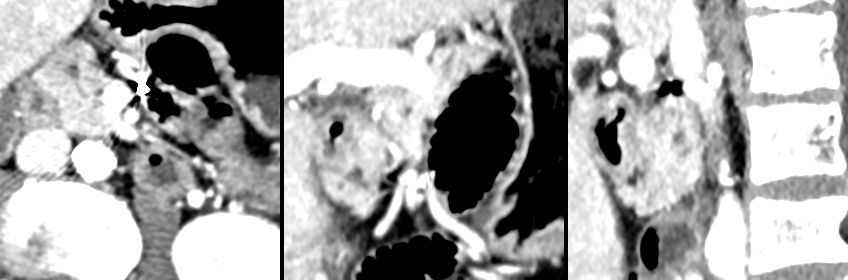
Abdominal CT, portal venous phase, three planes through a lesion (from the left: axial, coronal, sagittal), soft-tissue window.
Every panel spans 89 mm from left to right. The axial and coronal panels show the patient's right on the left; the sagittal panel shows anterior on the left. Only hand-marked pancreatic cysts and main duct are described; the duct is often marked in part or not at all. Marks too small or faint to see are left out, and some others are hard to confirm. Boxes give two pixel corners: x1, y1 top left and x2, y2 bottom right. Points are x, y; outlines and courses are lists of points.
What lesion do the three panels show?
The three planes cross in a pancreatic cystic lesion. On these planes it measures about 6 mm transverse, 6 mm anteroposterior and 7 mm craniocaudal. The main duct can be seen on the coronal panel, about 2 mm in diameter. Position of the cyst on the axial panel: x1=64 y1=62 x2=77 y2=76. Position of the cyst on the coronal panel: x1=344 y1=166 x2=361 y2=183. Cyst on the sagittal panel at x1=627 y1=166 x2=644 y2=187.